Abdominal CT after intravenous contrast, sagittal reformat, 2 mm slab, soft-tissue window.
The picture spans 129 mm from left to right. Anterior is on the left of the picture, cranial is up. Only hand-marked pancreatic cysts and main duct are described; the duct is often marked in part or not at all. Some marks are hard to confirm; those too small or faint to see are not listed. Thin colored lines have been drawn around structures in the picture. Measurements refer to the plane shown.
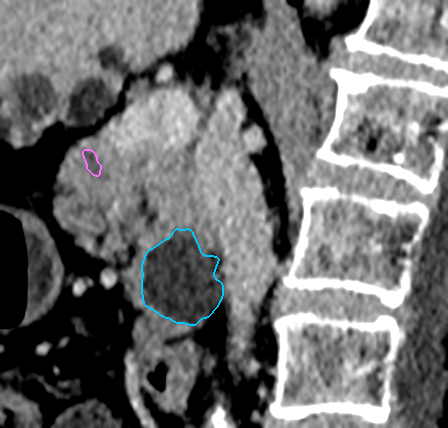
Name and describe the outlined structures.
The structure outlined in blue is a cystic lesion of the pancreas. The structure outlined in pink is the main pancreatic duct. Pancreatic cystic lesion, about 28 by 23 mm in this plane. It measures about 10 HU, against about 60 HU in the tissue around it. The main pancreatic duct is cut across, about 3 mm in caliber.